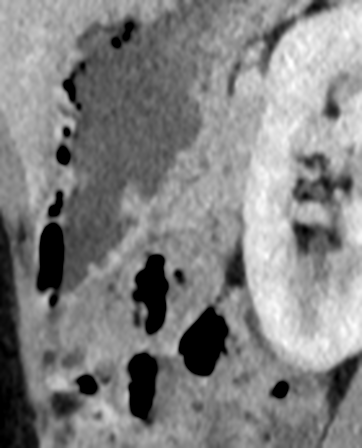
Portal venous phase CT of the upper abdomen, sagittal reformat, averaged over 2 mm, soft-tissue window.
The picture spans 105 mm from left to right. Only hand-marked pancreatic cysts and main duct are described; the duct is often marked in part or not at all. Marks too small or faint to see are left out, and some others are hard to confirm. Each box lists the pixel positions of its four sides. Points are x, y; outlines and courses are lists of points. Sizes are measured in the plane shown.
Findings: No pancreatic cyst is seen on this plane. The main pancreatic duct is cut across, about 3 mm wide. Main duct: (226, 171).
Conclusion: Main pancreatic duct up to about 3 mm in this view.